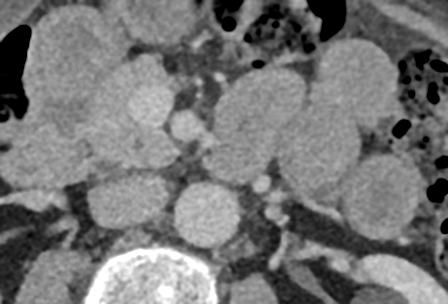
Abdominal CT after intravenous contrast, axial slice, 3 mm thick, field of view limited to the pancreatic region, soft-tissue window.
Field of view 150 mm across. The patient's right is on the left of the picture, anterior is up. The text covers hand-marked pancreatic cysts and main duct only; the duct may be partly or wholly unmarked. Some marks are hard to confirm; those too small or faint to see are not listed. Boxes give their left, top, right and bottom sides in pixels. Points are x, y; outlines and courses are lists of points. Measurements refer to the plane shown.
Findings: No pancreatic cyst is seen on this slice. The main pancreatic duct is cut across, about 3 mm in caliber. Position of the main duct: (138, 145).
Conclusion: Main duct up to about 3 mm wide where seen.